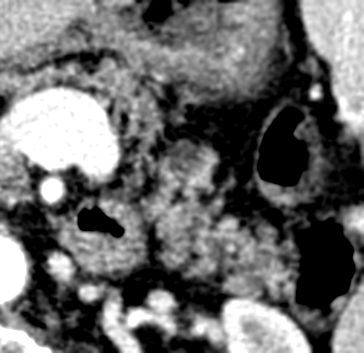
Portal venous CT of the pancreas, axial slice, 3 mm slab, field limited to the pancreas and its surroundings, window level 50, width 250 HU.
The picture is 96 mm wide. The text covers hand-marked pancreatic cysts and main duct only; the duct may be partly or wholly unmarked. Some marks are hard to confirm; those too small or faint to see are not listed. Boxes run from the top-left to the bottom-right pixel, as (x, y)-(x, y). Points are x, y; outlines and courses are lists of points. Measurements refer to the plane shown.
Findings: This slice shows a cystic lesion in the pancreas, about 9 mm. Position of the cyst: (167, 141)-(198, 171).
Impression: Pancreatic cystic lesion.